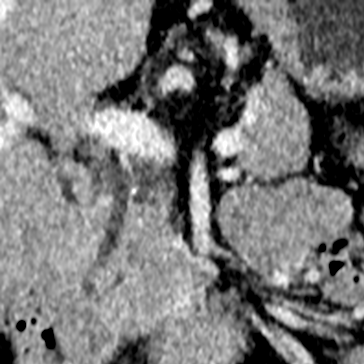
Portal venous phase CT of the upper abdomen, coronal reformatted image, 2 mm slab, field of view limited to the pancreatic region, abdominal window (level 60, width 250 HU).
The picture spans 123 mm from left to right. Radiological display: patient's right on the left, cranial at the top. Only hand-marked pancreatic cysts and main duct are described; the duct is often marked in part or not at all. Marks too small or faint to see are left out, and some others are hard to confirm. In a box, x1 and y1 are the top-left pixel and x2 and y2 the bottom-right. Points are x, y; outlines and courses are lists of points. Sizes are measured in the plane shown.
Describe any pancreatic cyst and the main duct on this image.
A cyst is seen in the pancreas; it measures about 13 x 7 mm here. Outline of the cyst: 134,165 138,165 149,172 151,179 156,185 156,187 151,189 147,197 140,203 133,202 133,196 138,187 137,178 133,171.